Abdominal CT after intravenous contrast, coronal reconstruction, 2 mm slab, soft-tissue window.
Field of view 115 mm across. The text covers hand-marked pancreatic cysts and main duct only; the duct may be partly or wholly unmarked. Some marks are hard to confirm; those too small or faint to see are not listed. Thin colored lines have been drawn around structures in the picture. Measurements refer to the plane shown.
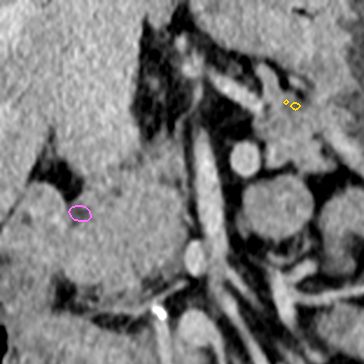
FINDINGS: The pink outline marks a pancreatic cyst. The yellow outline marks the main pancreatic duct. There is a pancreatic cyst, measuring about 7 by 4 mm on this plane.
Conclusion: Pancreatic cyst.